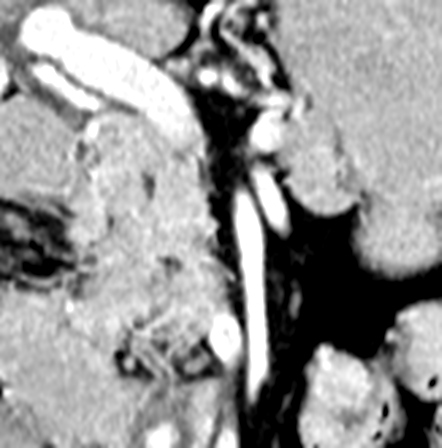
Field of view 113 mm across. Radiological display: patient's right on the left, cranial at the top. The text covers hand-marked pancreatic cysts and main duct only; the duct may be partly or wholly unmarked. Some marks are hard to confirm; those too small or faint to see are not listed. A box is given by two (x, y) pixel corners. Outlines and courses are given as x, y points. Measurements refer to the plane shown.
Abdominal CT after intravenous contrast, coronal reconstruction, averaged over 2 mm, soft-tissue window.
This plane shows a cyst in the pancreas, about 6 mm. The main pancreatic duct is cut across, about 3 mm wide. Position of the cyst: (159, 253)-(182, 276). Position of the main duct: (149, 184).